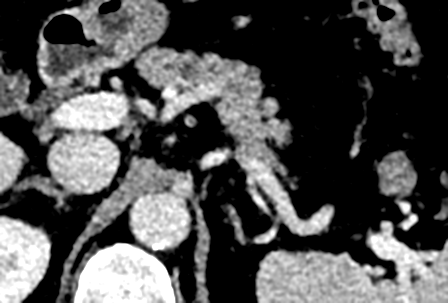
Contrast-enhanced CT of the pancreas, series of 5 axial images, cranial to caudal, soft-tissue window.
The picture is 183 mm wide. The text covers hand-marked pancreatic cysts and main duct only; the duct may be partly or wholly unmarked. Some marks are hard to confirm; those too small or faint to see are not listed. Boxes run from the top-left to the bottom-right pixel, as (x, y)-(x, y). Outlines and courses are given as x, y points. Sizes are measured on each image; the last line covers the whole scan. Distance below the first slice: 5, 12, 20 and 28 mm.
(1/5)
The main duct is cut in two separate segments on this slice, about 3 mm wide. Position of the first duct segment: (166, 65). The second duct segment runs through (231, 84) (240, 94).
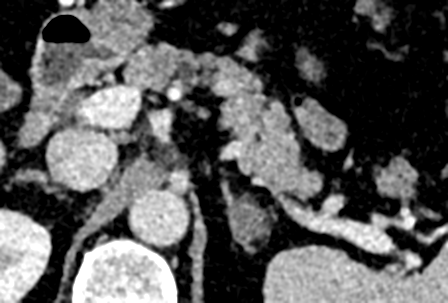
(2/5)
Pancreatic cyst, about 5 mm in this plane. The main pancreatic duct meets this plane in two places, about 3 mm in caliber. Cyst at (257, 136). First duct segment: (155, 63). Course of the second duct segment: (258, 117) (263, 129).
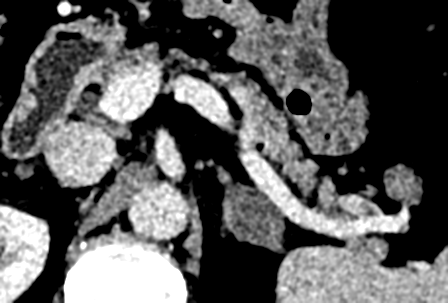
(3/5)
This slice does not pass through a cyst. The main duct crosses this plane, about 3 mm in caliber. Main duct: (136, 61).
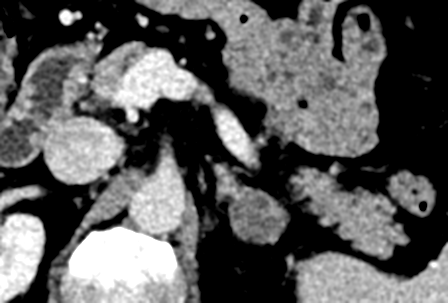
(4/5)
The main duct crosses this plane, about 4 mm wide. Main duct at (123, 66).
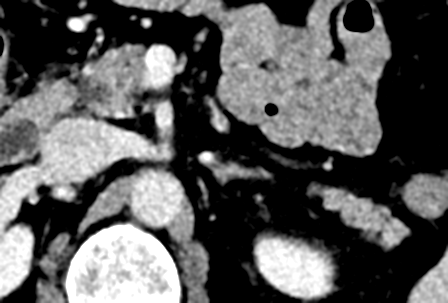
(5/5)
Pancreatic cyst, about 1.6 x 1.0 cm in this plane. The main duct crosses this plane, about 3 mm in diameter. Outline of the cyst: (83, 75) (111, 89) (113, 93) (107, 103) (83, 101) (77, 97) (76, 95) (77, 80) (80, 76). Main duct at (119, 84).
IMPRESSION: Two pancreatic cysts; the largest measures up to 20 mm. The main duct measures up to about 4 mm.